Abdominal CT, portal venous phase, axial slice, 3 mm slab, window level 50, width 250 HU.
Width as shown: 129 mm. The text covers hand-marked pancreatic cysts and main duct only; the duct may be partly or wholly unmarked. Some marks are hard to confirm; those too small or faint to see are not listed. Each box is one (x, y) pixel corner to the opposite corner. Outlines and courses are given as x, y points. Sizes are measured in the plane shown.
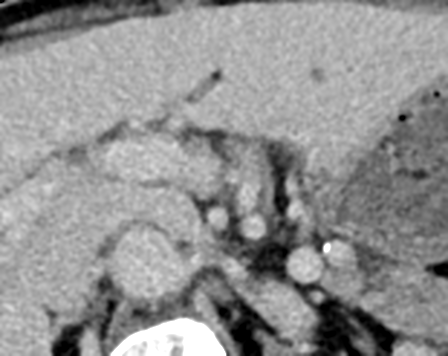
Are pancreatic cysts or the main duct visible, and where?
A cystic lesion is seen in the pancreas; it measures about 8 by 5 mm here. Cyst at (356, 251) to (379, 276).